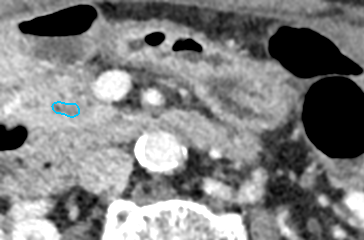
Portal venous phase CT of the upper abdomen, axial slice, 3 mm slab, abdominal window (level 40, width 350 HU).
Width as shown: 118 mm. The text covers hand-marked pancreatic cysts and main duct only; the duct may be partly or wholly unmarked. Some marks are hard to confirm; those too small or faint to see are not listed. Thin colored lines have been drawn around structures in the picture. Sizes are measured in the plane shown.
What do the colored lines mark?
The structure outlined in blue is a cystic lesion of the pancreas. Pancreatic cyst, about 8 x 4 mm in this plane.